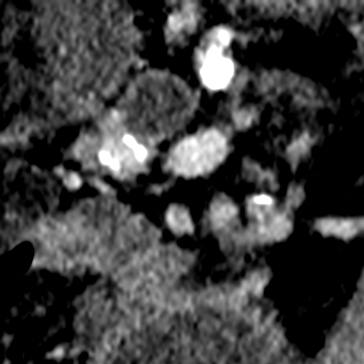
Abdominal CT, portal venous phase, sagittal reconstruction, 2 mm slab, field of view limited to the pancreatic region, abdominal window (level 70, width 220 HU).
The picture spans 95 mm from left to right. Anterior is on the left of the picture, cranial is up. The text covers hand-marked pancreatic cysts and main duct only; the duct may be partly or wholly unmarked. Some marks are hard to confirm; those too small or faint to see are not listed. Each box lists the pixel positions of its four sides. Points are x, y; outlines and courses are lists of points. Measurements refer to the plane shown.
- Cysts: A cystic lesion is seen in the pancreas; it measures about 20 by 17 mm here.
- Measurements: Its attenuation is about 15 HU.
- Position: The edge of the cyst runs through (152, 72) (171, 77) (179, 87) (189, 89) (196, 99) (190, 108) (190, 117) (181, 129) (175, 132) (160, 133) (148, 139) (141, 139) (130, 133) (124, 125) (124, 103) (131, 96) (133, 86) (144, 75).
- Impression: 20 mm cystic lesion in the pancreas.